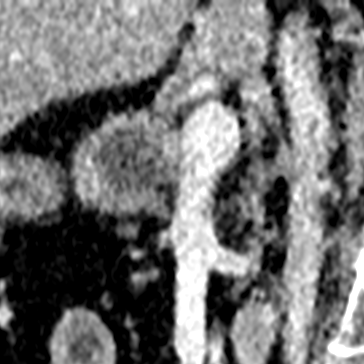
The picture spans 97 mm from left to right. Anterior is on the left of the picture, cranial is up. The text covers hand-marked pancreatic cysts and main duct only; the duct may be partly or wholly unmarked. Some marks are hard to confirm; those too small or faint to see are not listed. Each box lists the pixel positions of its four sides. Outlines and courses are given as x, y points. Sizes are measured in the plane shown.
Abdominal CT after intravenous contrast, sagittal reformat, 2 mm slab, field limited to the pancreas and its surroundings, abdominal window (level 50, width 300 HU).
FINDINGS: A cystic lesion is seen in the pancreas; it measures about 23 by 18 mm here. Cyst at left=95, top=126, right=178, bottom=191.
Conclusion: Cystic lesion in the pancreas.